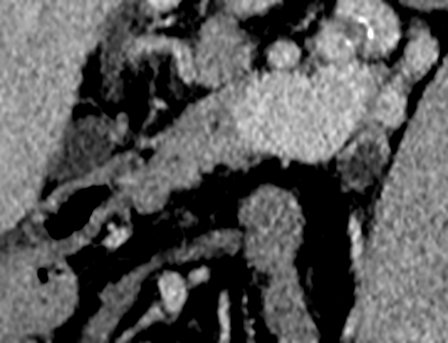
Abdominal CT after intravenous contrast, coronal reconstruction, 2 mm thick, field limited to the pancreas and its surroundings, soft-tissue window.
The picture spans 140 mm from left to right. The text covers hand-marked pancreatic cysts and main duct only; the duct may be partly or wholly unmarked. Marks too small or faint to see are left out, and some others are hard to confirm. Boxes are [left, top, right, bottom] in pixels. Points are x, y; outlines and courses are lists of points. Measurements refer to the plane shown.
{"cysts": "Pancreatic cystic lesion, about 14 x 12 mm in this plane.", "measurements": "Its attenuation is about 10 HU.", "main duct": "The main duct crosses this plane, about 3 mm in caliber.", "position": "The edge of the cyst runs through 365,140 373,140 377,144 382,154 382,165 378,168 375,175 364,180 354,180 339,169 339,164 347,161 357,146. Position of the main duct: (215, 125).", "impression": "14 mm cystic lesion in the pancreas. Main pancreatic duct up to about 3 mm in this view."}